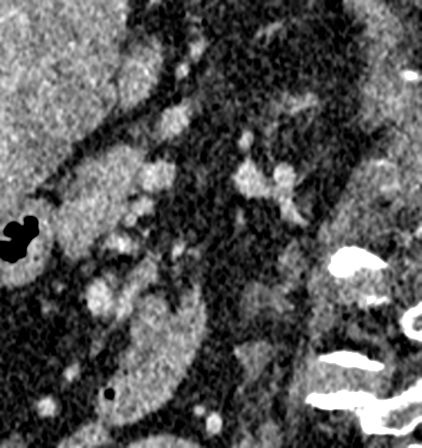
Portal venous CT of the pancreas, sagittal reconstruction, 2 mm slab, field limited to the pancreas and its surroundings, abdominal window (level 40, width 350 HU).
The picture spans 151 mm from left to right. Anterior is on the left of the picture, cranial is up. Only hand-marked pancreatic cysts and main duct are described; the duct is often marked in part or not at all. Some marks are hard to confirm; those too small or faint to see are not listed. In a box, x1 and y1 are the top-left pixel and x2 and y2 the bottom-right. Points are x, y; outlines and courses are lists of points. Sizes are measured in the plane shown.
{"cysts": "There is a pancreatic cyst, measuring about 7 by 6 mm on this plane.", "position": "Cyst at x1=66 y1=176 x2=83 y2=193.", "impression": "Pancreatic cyst."}